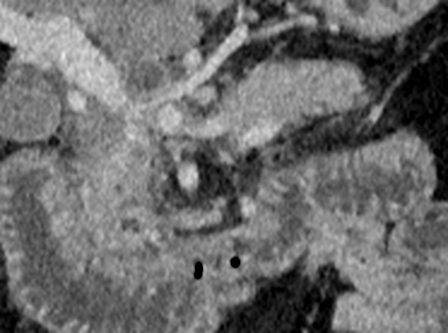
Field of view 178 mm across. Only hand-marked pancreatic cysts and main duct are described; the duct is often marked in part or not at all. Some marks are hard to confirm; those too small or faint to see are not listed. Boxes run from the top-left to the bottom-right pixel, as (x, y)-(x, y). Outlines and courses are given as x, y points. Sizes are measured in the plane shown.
Contrast-enhanced CT of the pancreas, coronal reformat, 3 mm thick, window level 50, width 300 HU.
{"main duct": "The main duct crosses this plane, about 2 mm in diameter.", "position": "Position of the main duct: (314, 79).", "impression": "Main pancreatic duct up to about 2 mm in this view."}